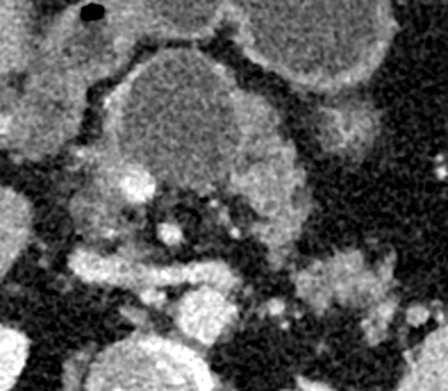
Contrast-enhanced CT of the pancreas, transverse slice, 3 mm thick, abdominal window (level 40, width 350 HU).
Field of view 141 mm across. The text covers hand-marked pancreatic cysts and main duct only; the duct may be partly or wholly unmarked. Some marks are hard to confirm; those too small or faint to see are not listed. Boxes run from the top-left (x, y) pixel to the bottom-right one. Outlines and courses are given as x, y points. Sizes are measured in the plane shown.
On this image: Pancreatic cystic lesion, about 42 by 38 mm in this plane. Its attenuation is about 10 HU. Cyst: (119, 55) to (240, 186).
IMPRESSION: Cystic lesion in the pancreas.